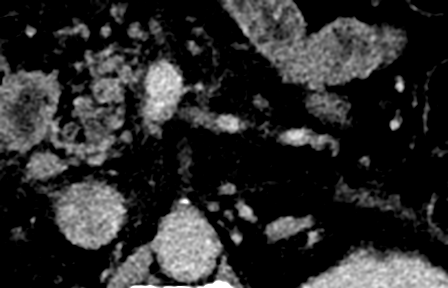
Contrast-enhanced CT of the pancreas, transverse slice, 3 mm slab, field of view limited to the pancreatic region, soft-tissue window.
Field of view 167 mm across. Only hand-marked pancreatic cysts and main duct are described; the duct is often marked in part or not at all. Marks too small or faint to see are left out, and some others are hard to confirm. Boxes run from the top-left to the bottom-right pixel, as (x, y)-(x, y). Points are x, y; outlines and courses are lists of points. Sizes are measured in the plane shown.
FINDINGS: There is a pancreatic cyst, measuring about 8 by 6 mm on this slice. Position of the cyst: (93, 114)-(107, 133).
Conclusion: Pancreatic cyst.